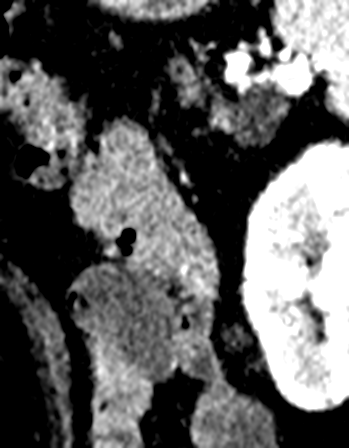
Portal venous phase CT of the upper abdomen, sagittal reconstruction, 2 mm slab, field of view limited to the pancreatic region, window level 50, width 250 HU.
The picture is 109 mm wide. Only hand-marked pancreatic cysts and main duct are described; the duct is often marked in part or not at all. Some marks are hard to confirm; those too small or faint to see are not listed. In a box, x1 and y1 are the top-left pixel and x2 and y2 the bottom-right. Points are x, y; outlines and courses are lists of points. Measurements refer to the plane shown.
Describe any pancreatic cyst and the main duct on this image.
Pancreatic cystic lesion, about 21 x 16 mm in this plane. Its attenuation is about 5 HU. The edge of the cyst runs through 257,91 264,93 280,93 284,96 283,101 277,107 279,122 273,133 267,139 261,141 256,141 247,134 229,133 228,130 231,126 228,115 230,109 227,104 235,101 241,96.